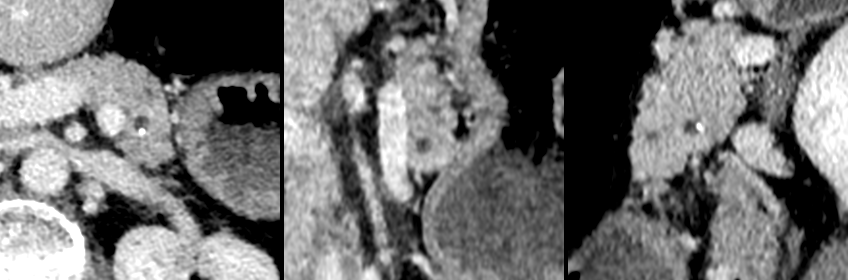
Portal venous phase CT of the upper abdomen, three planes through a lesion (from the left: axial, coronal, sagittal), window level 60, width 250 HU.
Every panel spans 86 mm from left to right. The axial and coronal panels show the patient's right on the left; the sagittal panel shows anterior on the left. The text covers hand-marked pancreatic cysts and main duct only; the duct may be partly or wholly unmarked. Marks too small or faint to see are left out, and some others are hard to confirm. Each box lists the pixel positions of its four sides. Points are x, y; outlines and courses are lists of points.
All three panels show a cyst in the pancreas. Here it spans about 4 mm from side to side, 5 mm from front to back and 7 mm from top to bottom. The main duct can be seen on the coronal and sagittal panels, about 2 mm wide. Position of the cyst on the axial panel: (140, 122). Cyst on the coronal panel: left=416, top=135, right=429, bottom=156. Cyst on the sagittal panel at left=684, top=115, right=698, bottom=136.